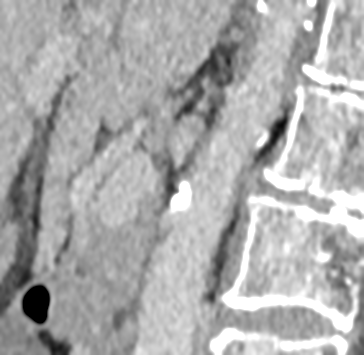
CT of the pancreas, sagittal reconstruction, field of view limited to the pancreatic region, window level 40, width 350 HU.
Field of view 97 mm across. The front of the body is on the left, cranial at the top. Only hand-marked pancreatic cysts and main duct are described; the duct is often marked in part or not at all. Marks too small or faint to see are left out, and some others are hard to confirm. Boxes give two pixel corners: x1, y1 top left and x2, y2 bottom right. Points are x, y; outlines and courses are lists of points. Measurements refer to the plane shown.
- Cysts: There is a pancreatic cystic lesion, measuring about 10 by 4 mm on this plane.
- Main duct: The main pancreatic duct is cut across, about 3 mm in caliber.
- Position: The edge of the cyst runs through 132,302 135,302 138,307 136,313 128,314 124,319 122,327 116,331 114,330 112,327 114,311 118,308 126,308. Main duct: (80, 272).
- Impression: Pancreatic cystic lesion, up to 10 mm. Main pancreatic duct up to about 3 mm in this view.